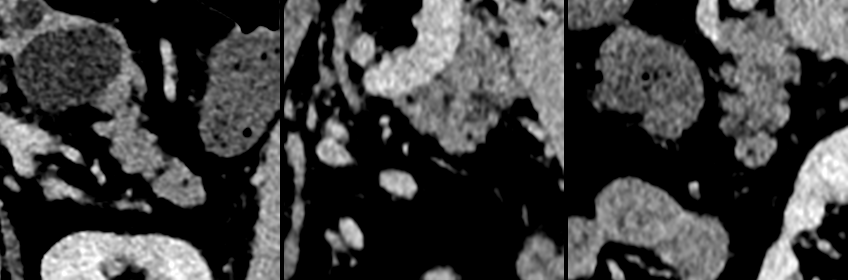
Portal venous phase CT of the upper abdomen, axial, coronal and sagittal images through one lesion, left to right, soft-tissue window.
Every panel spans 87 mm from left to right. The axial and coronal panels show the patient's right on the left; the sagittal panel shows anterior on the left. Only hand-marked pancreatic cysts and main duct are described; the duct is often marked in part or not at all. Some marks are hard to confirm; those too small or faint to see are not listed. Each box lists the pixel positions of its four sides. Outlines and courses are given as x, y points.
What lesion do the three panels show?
Pancreatic cystic lesion, seen in three planes. Here it spans about 2 mm from side to side, 3 mm from front to back and 3 mm from top to bottom. Two further cystic lesions are also in view. The main duct can be seen on the coronal panel, about 3 mm wide. At its closest the lesion is about 8 mm from the main duct. Position of the cyst on the axial panel: (185, 182). Cyst on the coronal panel at (469, 136). Cyst on the sagittal panel at (750, 152).